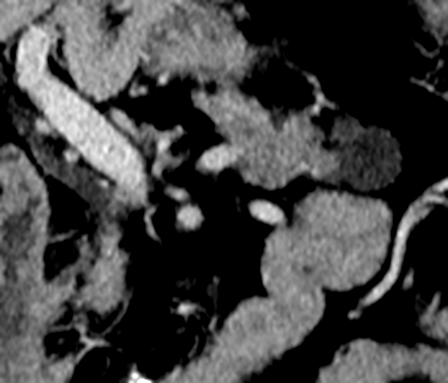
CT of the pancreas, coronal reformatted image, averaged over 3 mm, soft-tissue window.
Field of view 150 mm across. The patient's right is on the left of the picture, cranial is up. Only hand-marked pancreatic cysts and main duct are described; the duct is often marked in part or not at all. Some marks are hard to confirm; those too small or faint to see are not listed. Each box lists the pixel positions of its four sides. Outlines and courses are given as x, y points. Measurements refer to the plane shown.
On this image: This plane shows a cyst in the pancreas, about 24 by 22 mm. It measures about -5 HU. Cyst: left=336, top=129, right=403, bottom=193.
IMPRESSION: Cyst in the pancreas.